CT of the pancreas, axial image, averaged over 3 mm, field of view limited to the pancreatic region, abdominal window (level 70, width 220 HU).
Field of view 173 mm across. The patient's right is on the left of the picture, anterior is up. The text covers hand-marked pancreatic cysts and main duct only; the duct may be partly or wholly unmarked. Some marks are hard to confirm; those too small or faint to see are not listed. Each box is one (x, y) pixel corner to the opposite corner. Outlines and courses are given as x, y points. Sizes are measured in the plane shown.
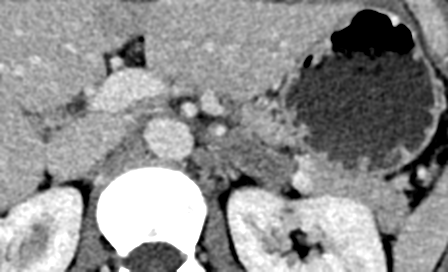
This slice does not pass through a cyst. The main duct crosses this plane, about 14 mm in caliber. Main duct: (255, 156).